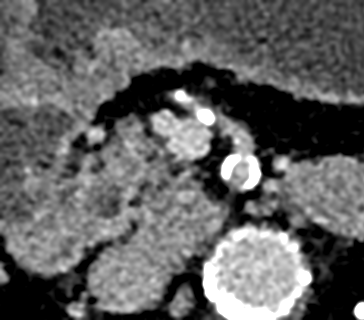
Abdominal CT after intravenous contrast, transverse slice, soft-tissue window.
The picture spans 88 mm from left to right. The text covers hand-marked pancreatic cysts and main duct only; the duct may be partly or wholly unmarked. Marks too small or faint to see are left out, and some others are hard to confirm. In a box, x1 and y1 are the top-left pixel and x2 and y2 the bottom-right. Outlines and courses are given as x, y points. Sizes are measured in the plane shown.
A cystic lesion is seen in the pancreas; it measures about 3 mm here. Position of the cyst: (151, 156).